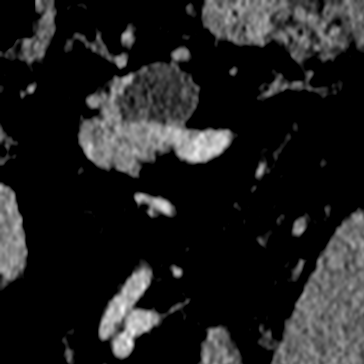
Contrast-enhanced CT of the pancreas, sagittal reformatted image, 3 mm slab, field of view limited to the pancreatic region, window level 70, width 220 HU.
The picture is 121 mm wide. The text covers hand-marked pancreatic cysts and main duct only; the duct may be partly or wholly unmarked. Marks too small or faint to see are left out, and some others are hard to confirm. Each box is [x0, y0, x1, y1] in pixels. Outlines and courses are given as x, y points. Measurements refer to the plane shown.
On this image: Pancreatic cystic lesion, about 29 x 21 mm in this plane. Its attenuation is about 10 HU. Cyst: [117, 63, 199, 125].
IMPRESSION: Cystic lesion in the pancreas.